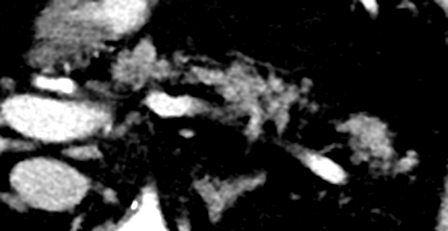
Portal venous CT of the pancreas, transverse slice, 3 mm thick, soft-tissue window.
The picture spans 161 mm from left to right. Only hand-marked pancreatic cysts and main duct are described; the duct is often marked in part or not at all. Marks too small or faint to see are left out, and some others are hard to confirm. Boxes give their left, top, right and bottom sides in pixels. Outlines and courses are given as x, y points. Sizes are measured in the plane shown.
Description: This slice does not pass through a cyst. The main pancreatic duct is cut across, about 3 mm wide. Main duct: (129, 68).
IMPRESSION: Main duct up to about 3 mm wide where seen.